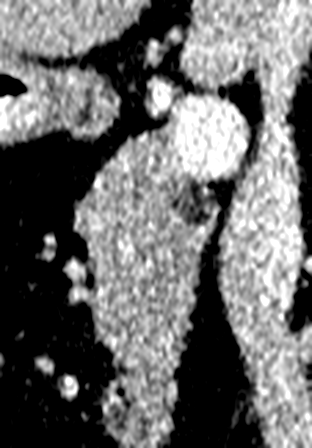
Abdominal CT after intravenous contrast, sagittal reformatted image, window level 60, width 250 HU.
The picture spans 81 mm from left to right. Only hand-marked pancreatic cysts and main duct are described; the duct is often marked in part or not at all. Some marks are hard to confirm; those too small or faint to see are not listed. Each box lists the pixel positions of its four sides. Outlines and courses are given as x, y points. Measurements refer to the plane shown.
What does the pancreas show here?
There are two pancreatic cystic lesions in view. They are listed from left to right on the picture. The first is about 4 mm. The second measures about 12 x 11 mm. The attenuation of the second is about 0 HU. First cyst at (137, 194). Outline of the second cyst: (192, 180) (197, 181) (201, 185) (205, 195) (213, 196) (216, 200) (214, 208) (203, 224) (188, 222) (173, 206) (175, 198).